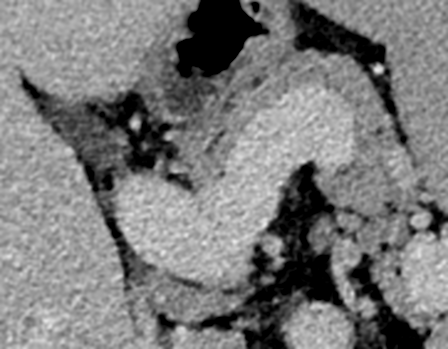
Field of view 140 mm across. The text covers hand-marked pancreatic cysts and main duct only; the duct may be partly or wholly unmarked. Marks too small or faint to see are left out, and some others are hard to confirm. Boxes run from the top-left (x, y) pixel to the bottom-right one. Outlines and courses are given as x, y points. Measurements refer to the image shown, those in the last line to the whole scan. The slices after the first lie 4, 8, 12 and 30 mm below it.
Portal venous phase CT of the upper abdomen, series of 5 axial images, cranial to caudal, soft-tissue window.
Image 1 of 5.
No pancreatic cyst is seen on this slice. The main duct can be followed for about 10 mm on this slice, about 3 mm wide. Course of the main duct: 208,151 220,136.
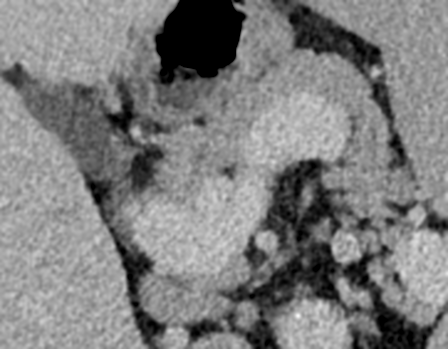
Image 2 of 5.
The main pancreatic duct is cut across, about 3 mm in diameter. Main duct: (200, 157).
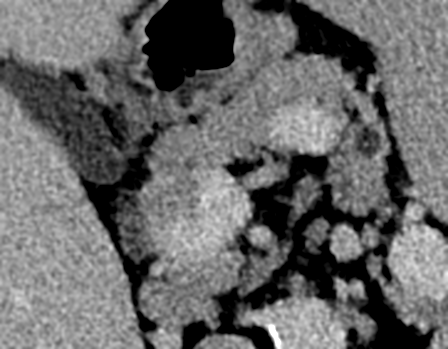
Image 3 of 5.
This slice shows a cystic lesion in the pancreas, about 10 x 9 mm. The main duct crosses this plane, about 2 mm wide. Cyst: (354, 127) to (381, 157). Position of the main duct: (189, 165).
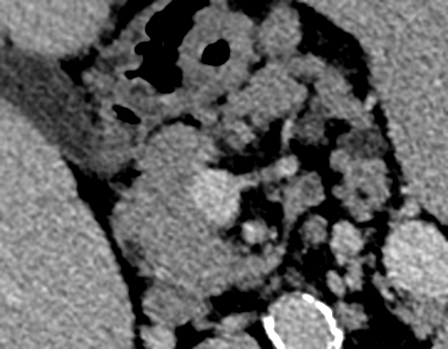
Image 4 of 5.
This slice shows a cystic lesion in the pancreas, about 14 by 10 mm. It measures about 10 HU. Cyst: (339, 129) to (382, 159).
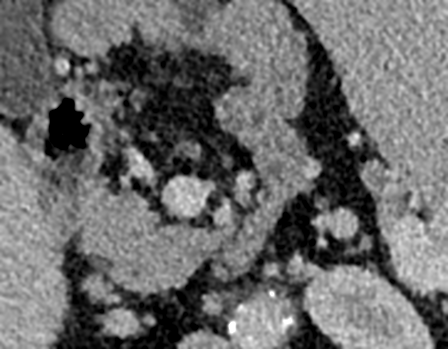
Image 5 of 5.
A cystic lesion is seen in the pancreas; it measures about 3 mm here. Position of the cyst: (136, 273).
IMPRESSION: Two cystic lesions of the pancreas, the largest 16 mm.